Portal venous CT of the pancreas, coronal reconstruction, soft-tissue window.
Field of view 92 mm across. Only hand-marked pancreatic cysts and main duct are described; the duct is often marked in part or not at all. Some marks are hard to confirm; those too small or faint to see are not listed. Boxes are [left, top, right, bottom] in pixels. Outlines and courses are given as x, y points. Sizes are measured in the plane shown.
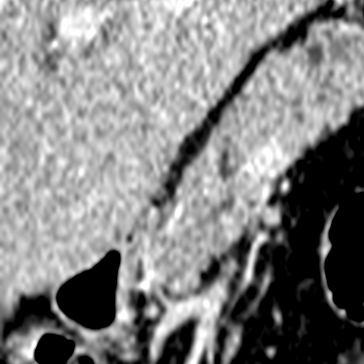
Description: There is a pancreatic cyst, measuring about 7 x 3 mm on this plane. The main duct crosses this plane, about 2 mm wide. Cyst: [220, 150, 233, 175]. Main duct: (215, 211).
Summary: 7 mm cyst in the pancreas. Main pancreatic duct up to about 2 mm in this view.